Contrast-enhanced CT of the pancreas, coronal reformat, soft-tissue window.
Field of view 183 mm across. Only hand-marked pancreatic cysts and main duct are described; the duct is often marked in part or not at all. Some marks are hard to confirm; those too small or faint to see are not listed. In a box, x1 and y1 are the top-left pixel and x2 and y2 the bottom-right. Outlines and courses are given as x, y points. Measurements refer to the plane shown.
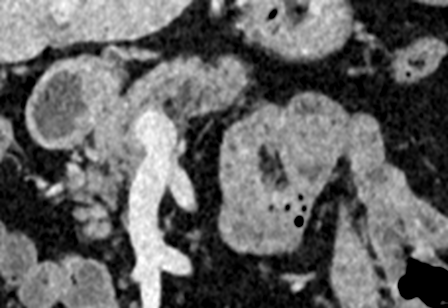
Description: No pancreatic cyst is seen on this plane. The main duct is cut in two separate segments on this plane, about 4 mm in caliber. First duct segment at (123, 128). Course of the second duct segment: 143,103 152,92 170,80.
Conclusion: Main pancreatic duct up to about 4 mm in this view.